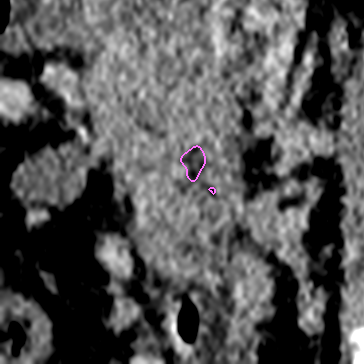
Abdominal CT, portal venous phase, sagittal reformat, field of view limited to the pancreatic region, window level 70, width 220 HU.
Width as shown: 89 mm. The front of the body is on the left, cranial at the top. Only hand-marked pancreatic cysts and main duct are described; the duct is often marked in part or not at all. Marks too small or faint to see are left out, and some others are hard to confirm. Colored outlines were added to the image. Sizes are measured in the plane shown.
Description: The pink outline marks a pancreatic cyst. This plane shows a cystic lesion in the pancreas, about 8 x 6 mm.
Summary: Cystic lesion in the pancreas.